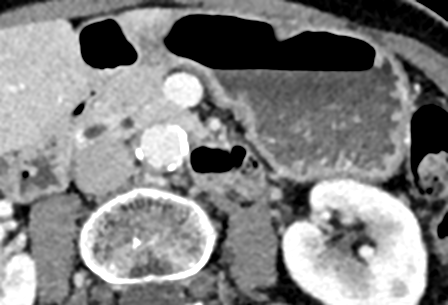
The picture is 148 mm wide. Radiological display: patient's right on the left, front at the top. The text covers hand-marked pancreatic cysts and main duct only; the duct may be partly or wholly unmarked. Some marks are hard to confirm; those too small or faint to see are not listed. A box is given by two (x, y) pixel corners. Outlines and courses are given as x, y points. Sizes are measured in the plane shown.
CT of the pancreas, transverse slice, 3 mm thick, window level 50, width 300 HU.
{"cysts": "No pancreatic cyst is seen on this slice.", "main duct": "The main duct crosses this plane, about 4 mm wide.", "position": "Main duct: (127, 123).", "impression": "Main pancreatic duct up to about 4 mm in this view."}